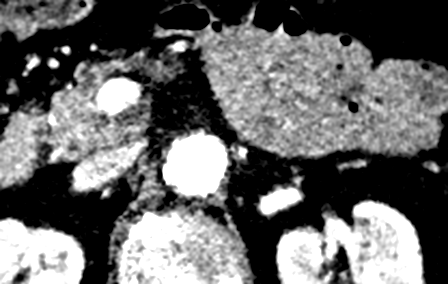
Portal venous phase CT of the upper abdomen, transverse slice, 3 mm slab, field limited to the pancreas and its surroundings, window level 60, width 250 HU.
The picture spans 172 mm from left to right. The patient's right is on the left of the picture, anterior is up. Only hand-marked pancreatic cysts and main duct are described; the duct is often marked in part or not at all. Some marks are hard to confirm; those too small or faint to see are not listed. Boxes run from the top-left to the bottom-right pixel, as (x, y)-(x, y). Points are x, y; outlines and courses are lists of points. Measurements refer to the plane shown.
Findings: Two pancreatic cysts are seen on this slice. They are listed from left to right on the picture. The first measures about 7 by 3 mm. The second is about 14 by 7 mm. The second measures about 20 HU, against about 100 HU in the tissue around it. Position of the first cyst: (91, 114)-(107, 124). Second cyst: (115, 104)-(147, 128).
Summary: Two pancreatic cysts in this view.